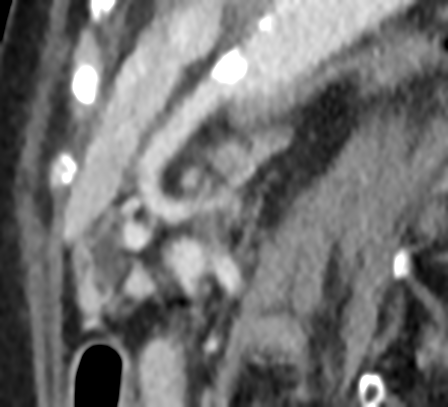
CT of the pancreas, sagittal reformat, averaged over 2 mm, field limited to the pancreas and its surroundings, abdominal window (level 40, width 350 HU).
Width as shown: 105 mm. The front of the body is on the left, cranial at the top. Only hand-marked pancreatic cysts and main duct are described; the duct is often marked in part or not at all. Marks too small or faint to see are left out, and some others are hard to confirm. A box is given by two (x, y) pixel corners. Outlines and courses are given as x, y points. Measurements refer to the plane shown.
{"cysts": "This plane shows a cyst in the pancreas, about 17 x 9 mm.", "measurements": "Its attenuation is about 5 HU.", "position": "Cyst: (92, 220)-(127, 289).", "impression": "Pancreatic cyst."}